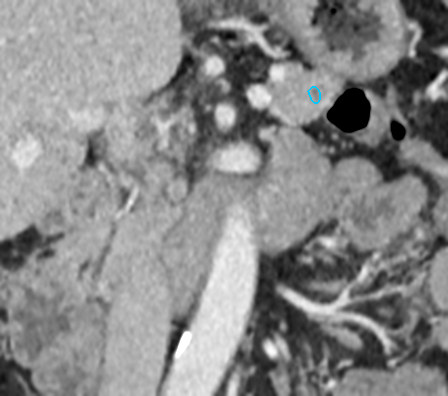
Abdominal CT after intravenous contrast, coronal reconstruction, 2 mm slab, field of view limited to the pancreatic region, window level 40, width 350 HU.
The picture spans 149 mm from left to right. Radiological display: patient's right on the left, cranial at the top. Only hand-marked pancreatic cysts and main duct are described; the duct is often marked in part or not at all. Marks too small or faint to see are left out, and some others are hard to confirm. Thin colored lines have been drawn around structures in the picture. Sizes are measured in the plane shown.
Description: The blue outline marks the main pancreatic duct. No pancreatic cyst is seen on this plane. The main duct crosses this plane, about 3 mm in diameter.
IMPRESSION: Main duct up to about 3 mm wide where seen.